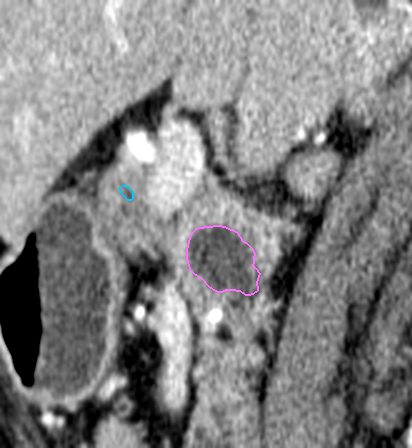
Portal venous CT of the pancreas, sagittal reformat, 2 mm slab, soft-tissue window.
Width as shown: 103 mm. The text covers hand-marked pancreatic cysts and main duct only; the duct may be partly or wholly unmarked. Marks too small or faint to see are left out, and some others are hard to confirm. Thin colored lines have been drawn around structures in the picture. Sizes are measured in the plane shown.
Findings: The pink outline marks a pancreatic cyst. The structure outlined in blue is the main pancreatic duct. There is a pancreatic cyst, measuring about 22 by 14 mm on this plane. It measures about 10 HU, against about 90 HU in the tissue around it. The main duct crosses this plane, about 2 mm in diameter.
Impression: Pancreatic cyst. Main duct up to about 2 mm wide where seen.